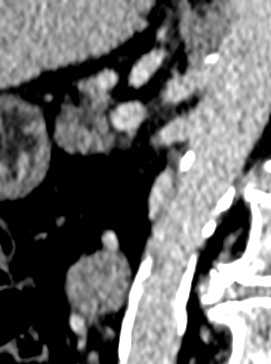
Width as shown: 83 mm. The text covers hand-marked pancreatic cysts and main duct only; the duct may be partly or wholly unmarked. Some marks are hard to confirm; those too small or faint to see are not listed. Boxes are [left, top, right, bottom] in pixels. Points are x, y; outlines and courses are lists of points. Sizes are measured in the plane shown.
Contrast-enhanced CT of the pancreas, sagittal reformatted image, field of view limited to the pancreatic region, window level 70, width 220 HU.
- Cysts: This plane shows a cystic lesion in the pancreas, about 3 mm.
- Position: Cyst: (89, 125).
- Impression: Cystic lesion in the pancreas.